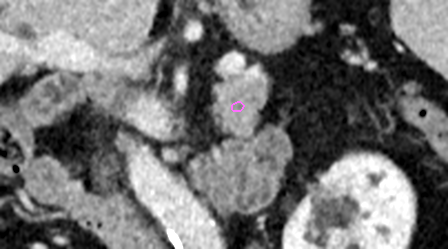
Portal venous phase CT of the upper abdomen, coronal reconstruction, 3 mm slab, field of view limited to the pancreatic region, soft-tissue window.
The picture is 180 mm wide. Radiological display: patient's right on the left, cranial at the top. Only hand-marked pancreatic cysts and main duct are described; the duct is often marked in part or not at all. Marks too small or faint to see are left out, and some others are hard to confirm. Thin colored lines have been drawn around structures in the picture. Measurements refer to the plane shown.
Findings: The structure outlined in pink is the main pancreatic duct. No pancreatic cyst is seen on this plane. The main pancreatic duct is cut across, about 3 mm in diameter.
IMPRESSION: Main duct up to about 3 mm wide where seen.